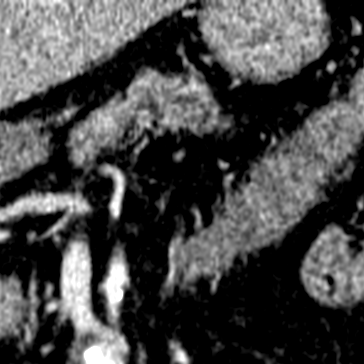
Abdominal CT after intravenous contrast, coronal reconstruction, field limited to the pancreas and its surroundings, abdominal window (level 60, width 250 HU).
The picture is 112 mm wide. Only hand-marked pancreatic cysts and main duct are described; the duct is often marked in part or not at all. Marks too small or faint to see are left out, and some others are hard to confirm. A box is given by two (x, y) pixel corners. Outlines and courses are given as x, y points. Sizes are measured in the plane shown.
FINDINGS: The main duct is cut in two separate segments on this plane, about 3 mm in caliber. Course of the first duct segment: (137, 108) (153, 105). Second duct segment: (183, 102).
Impression: Main duct up to about 3 mm wide where seen.